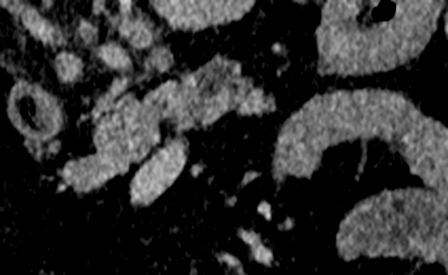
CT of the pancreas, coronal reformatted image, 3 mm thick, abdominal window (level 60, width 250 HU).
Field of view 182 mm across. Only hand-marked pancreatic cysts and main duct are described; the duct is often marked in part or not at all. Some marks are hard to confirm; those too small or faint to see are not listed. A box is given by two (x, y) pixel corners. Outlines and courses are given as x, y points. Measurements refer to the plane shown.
On this image: There is a pancreatic cyst, measuring about 19 x 10 mm on this plane. It measures about 0 HU, against about 35 HU in the tissue around it. Cyst at (197, 67)-(231, 104).
IMPRESSION: 19 mm cyst in the pancreas.